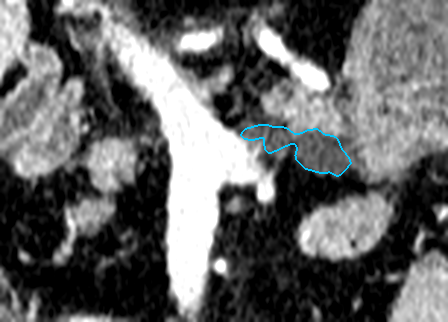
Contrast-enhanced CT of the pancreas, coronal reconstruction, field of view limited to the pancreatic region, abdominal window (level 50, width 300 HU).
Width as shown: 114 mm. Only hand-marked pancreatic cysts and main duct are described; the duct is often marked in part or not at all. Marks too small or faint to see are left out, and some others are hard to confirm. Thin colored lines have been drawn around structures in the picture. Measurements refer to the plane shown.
Findings: The structure outlined in blue is a cystic lesion of the pancreas. This plane shows a cystic lesion in the pancreas, about 28 x 10 mm. Its attenuation is about 10 HU.
Conclusion: Pancreatic cystic lesion.